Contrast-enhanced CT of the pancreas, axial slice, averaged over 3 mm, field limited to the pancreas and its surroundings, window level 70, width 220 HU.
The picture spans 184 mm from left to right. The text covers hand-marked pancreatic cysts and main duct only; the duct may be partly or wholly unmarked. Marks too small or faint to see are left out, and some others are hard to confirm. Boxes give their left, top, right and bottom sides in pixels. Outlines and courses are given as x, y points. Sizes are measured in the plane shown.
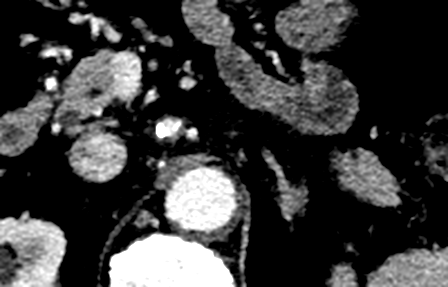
On this image: No pancreatic cyst is seen on this slice. The main pancreatic duct is cut across, about 5 mm wide. Main duct: (93, 92).
Summary: Main duct up to about 5 mm wide where seen.